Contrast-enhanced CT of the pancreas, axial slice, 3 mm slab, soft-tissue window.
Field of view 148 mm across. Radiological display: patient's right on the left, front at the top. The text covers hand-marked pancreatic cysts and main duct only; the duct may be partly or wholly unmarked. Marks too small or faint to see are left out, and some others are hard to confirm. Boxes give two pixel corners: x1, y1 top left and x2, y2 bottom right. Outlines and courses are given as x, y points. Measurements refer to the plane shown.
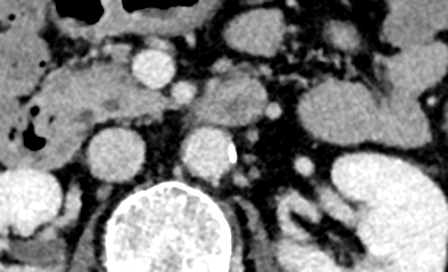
Description: This slice does not pass through a cyst. The main duct crosses this plane, about 4 mm wide. Main duct: (111, 104).
Conclusion: Main pancreatic duct up to about 4 mm in this view.